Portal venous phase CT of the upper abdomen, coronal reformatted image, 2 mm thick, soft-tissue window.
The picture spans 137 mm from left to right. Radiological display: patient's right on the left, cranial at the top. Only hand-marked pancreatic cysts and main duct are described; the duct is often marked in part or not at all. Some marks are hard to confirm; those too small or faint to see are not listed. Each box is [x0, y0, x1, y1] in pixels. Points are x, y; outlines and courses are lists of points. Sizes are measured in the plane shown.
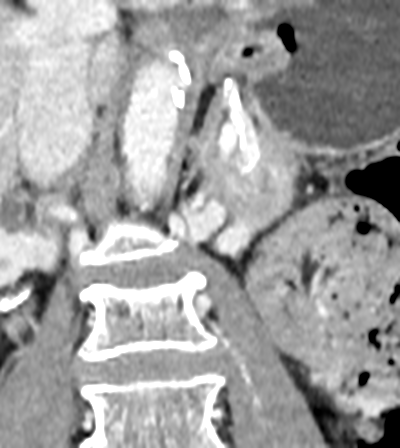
- Cysts: This plane does not pass through a cyst.
- Main duct: The main duct can be followed for about 6 mm on this plane, about 2 mm in diameter.
- Position: The main duct runs through 265,176 265,184.
- Impression: Main duct up to about 2 mm wide where seen.